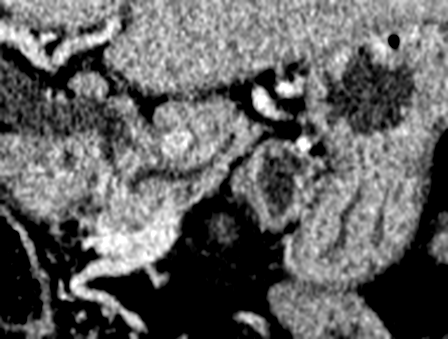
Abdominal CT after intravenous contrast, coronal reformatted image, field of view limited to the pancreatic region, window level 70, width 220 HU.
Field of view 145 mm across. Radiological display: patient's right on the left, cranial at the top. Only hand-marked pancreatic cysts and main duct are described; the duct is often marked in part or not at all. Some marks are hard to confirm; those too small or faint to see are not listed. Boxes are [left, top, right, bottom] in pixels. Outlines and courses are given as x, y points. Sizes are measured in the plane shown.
The longest visible stretch of the main duct spans about 30 mm, with one further segment on this plane; it is 2 to 4 mm in diameter. The first duct segment runs through 133,186 155,173 192,174 212,160. Position of the second duct segment: (226, 144).